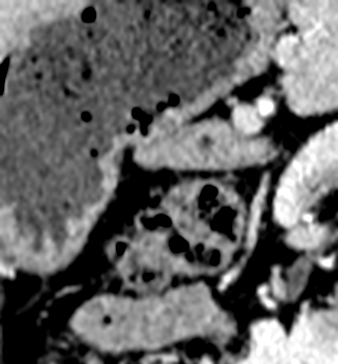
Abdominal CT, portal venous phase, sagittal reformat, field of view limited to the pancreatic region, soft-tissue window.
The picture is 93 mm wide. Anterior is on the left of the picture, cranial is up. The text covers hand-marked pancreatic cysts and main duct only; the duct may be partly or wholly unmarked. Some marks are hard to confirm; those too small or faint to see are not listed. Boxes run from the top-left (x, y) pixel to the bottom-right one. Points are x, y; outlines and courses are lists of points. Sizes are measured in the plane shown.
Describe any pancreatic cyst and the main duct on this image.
There is a pancreatic cystic lesion, measuring about 6 x 3 mm on this plane. Cyst: (200, 134) to (212, 153).